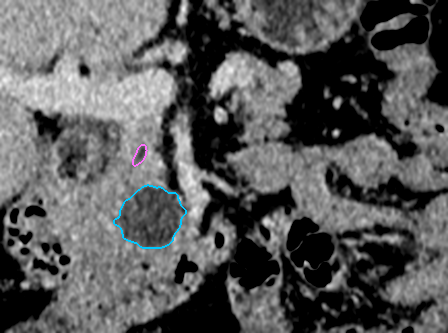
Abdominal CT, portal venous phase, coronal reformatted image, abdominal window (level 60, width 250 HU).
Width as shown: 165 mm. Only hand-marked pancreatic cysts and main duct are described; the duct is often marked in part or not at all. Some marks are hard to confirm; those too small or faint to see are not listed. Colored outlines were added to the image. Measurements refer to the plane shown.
- Outlines: The structure outlined in blue is a cystic lesion of the pancreas. The pink outline marks the main pancreatic duct.
- Cysts: Pancreatic cyst, about 26 x 23 mm in this plane.
- Measurements: Its attenuation is about 10 HU.
- Main duct: The main duct crosses this plane, about 3 mm in diameter.
- Impression: Pancreatic cyst, up to 26 mm. Main duct up to about 3 mm wide where seen.